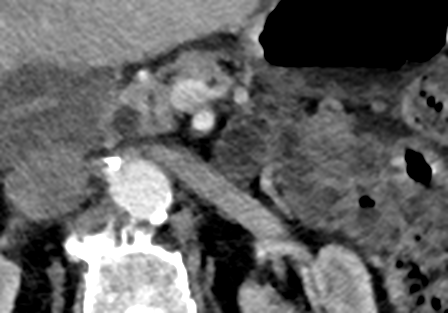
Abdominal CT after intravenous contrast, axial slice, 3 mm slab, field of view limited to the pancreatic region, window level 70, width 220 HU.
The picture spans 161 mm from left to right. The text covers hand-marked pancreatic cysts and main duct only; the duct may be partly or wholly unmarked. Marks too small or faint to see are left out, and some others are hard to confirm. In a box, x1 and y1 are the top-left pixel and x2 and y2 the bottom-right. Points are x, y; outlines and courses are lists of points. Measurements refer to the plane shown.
This slice does not pass through a cyst. The main pancreatic duct is cut across, about 4 mm wide. Main duct: (166, 79).